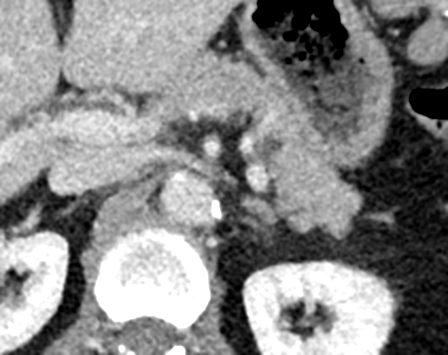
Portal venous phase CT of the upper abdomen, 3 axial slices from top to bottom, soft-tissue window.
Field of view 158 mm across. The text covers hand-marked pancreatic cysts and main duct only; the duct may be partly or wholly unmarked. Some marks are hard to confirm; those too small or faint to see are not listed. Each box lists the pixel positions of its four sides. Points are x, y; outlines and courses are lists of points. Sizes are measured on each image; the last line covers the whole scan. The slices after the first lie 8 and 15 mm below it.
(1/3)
Pancreatic cystic lesion, about 9 x 7 mm in this plane. The main duct crosses this plane, about 3 mm in caliber. Cyst at left=258, top=136, right=282, bottom=158. Main duct: (224, 75).
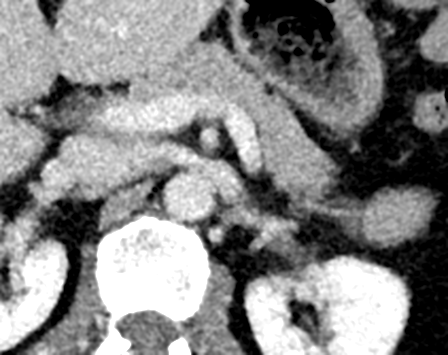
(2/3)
The main duct crosses this plane, about 3 mm in caliber. Main duct at (177, 85).
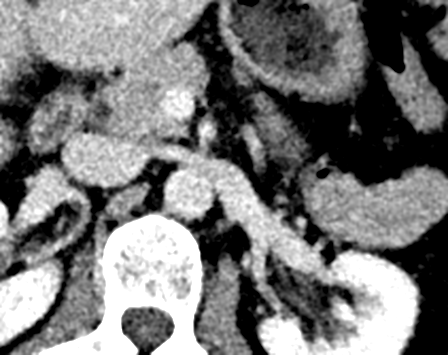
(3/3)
This slice does not pass through a cyst. The main pancreatic duct meets this plane in two places, about 2 mm wide. First duct segment at (145, 87). Position of the second duct segment: (156, 84).
Summary: Pancreatic cystic lesion, up to 12 mm. The main duct measures up to about 3 mm.